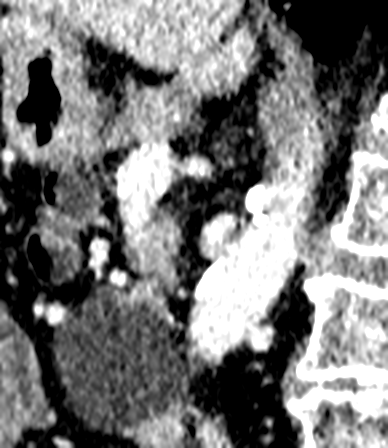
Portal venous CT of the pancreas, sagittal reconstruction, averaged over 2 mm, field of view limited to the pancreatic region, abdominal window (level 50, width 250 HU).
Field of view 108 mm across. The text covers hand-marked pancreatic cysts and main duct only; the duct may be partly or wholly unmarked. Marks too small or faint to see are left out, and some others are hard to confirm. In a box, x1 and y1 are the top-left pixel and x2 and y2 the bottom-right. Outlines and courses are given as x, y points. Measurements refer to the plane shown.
FINDINGS: This plane shows a cystic lesion in the pancreas, about 4.3 x 3.8 cm. Its attenuation is about 5 HU. Position of the cyst: x1=53 y1=293 x2=191 y2=433.
Impression: 43 mm cystic lesion in the pancreas.